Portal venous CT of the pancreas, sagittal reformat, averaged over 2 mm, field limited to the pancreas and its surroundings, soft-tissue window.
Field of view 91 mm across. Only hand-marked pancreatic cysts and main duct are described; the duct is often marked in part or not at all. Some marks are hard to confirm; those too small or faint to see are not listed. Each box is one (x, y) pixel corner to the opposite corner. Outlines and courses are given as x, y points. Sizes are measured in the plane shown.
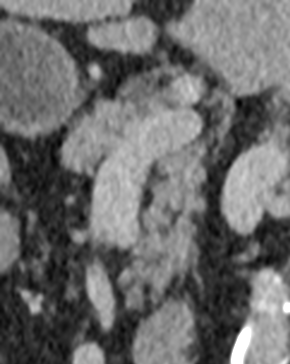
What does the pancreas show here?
A cystic lesion is seen in the pancreas; it measures about 1.3 x 1.1 cm here. The edge of the cyst runs through 139,73 158,75 159,78 150,79 148,85 152,89 167,91 167,96 163,99 154,99 145,107 137,106 129,97 128,93 131,88 129,79.